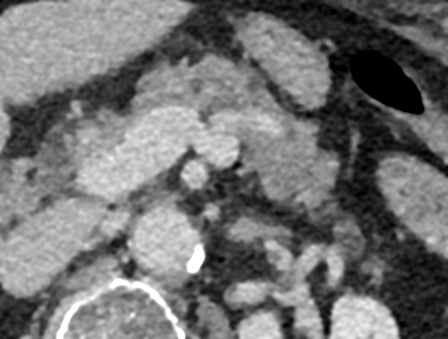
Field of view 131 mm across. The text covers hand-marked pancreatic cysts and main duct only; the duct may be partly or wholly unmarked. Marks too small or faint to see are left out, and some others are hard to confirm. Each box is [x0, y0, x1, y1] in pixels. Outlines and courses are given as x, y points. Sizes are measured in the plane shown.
Abdominal CT after intravenous contrast, transverse slice, window level 40, width 350 HU.
- Cysts: This slice shows a cystic lesion in the pancreas, about 4 mm.
- Position: Cyst at (196, 84).
- Impression: Pancreatic cystic lesion.